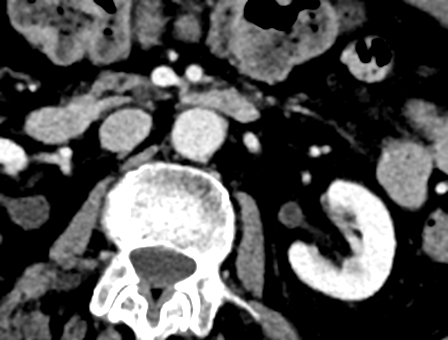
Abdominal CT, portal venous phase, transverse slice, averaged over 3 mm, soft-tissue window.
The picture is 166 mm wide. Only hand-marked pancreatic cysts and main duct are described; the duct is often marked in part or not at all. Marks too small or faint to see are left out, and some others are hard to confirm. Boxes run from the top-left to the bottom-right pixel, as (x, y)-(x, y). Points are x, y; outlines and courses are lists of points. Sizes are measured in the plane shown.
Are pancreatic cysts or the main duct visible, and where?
A cystic lesion is seen in the pancreas; it measures about 8 by 6 mm here. Its attenuation is about 10 HU. Position of the cyst: (132, 85)-(151, 101).